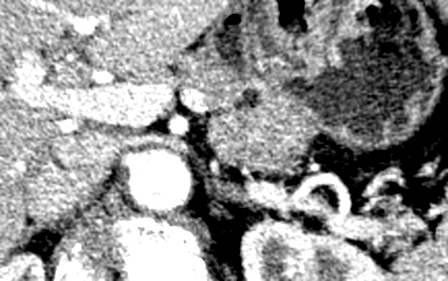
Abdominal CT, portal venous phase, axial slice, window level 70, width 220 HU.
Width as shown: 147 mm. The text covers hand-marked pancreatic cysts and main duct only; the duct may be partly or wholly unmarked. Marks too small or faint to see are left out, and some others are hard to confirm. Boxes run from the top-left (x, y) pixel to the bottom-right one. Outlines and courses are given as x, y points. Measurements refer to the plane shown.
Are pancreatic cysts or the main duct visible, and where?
There is a pancreatic cystic lesion, measuring about 9 by 6 mm on this slice. The main pancreatic duct is cut across, about 3 mm in caliber. Cyst: (235, 88) to (258, 108). Main duct: (174, 68).